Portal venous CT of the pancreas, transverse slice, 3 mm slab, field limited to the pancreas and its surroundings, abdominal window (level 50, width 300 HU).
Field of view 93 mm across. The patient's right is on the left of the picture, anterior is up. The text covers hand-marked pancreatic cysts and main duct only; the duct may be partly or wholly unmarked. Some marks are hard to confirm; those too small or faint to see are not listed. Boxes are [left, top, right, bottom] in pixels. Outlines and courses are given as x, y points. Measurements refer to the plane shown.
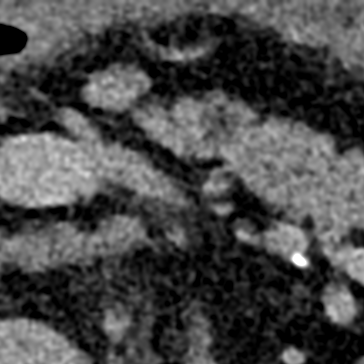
On this image: A cyst is seen in the pancreas; it measures about 11 x 10 mm here. It measures about 0 HU, against about 50 HU in the tissue around it. Cyst at [200, 104, 242, 142].
IMPRESSION: Pancreatic cyst.